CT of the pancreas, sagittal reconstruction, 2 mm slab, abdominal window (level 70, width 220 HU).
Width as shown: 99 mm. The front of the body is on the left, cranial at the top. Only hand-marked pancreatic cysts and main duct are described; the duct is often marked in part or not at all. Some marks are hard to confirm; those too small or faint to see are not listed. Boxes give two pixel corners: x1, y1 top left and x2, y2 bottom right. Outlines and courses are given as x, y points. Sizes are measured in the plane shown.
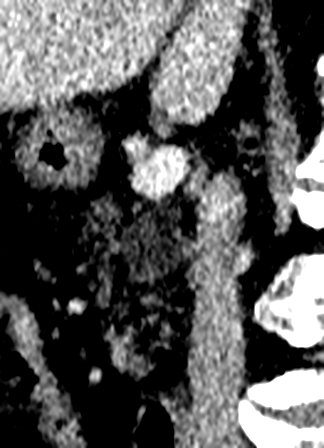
There is a pancreatic cyst, measuring about 2.1 x 1.8 cm on this plane. Its attenuation is about -5 HU. Cyst at x1=118 y1=214 x2=184 y2=273.